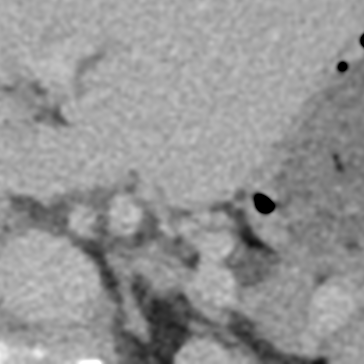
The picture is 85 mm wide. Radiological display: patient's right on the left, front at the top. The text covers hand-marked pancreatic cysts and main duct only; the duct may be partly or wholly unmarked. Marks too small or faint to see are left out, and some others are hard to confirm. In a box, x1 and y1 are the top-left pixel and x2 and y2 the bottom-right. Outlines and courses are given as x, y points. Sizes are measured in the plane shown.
Contrast-enhanced CT of the pancreas, axial slice, 3 mm thick, field of view limited to the pancreatic region, abdominal window (level 40, width 350 HU).
This slice shows a cyst in the pancreas, about 9 by 8 mm. Its attenuation is about 5 HU; the surrounding tissue measures about 65 HU. Position of the cyst: x1=233 y1=253 x2=270 y2=286.